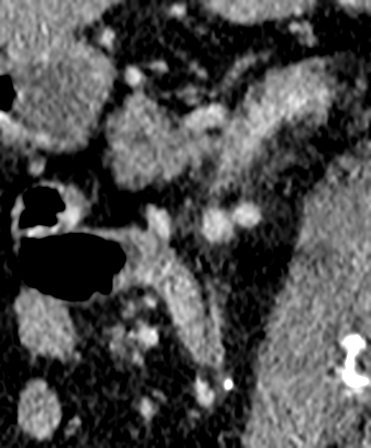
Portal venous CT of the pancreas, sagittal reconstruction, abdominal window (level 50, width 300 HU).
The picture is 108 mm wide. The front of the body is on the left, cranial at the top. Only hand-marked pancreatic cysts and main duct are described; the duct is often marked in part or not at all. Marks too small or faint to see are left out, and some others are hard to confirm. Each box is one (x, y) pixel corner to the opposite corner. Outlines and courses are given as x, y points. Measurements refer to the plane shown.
- Cysts: No pancreatic cyst is seen on this plane.
- Main duct: The main duct crosses this plane, about 4 mm in caliber.
- Position: Position of the main duct: (140, 138).
- Impression: Main duct up to about 4 mm wide where seen.